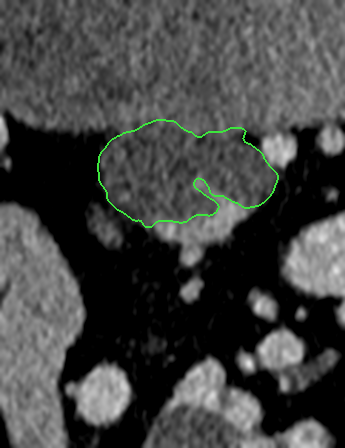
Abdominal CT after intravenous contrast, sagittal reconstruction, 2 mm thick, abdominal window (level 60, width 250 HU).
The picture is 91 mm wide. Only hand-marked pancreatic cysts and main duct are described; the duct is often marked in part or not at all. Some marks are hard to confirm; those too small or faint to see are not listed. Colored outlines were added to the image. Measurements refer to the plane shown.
The green outline marks a pancreatic cyst. Pancreatic cystic lesion, about 4.7 x 2.8 cm in this plane. It measures about 5 HU.